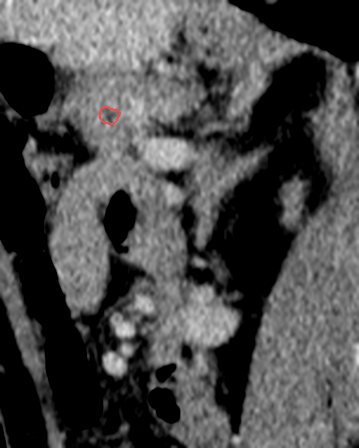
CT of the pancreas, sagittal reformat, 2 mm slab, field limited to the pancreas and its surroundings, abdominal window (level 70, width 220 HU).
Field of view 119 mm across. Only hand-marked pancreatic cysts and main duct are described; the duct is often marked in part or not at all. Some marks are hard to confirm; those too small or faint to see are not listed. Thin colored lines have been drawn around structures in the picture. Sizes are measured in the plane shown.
The structure outlined in red is a cystic lesion of the pancreas. This plane shows a cystic lesion in the pancreas, about 6 x 5 mm.